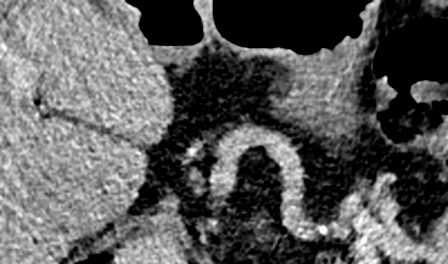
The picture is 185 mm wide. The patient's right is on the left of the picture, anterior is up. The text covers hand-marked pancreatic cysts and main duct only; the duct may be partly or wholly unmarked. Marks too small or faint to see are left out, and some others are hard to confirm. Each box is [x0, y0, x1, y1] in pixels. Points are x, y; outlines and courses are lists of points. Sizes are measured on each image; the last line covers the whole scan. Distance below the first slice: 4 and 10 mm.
Contrast-enhanced CT of the pancreas, 3 axial slices from top to bottom, soft-tissue window.
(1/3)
There is a pancreatic cystic lesion, measuring about 4 mm on this slice. Position of the cyst: (363, 183).
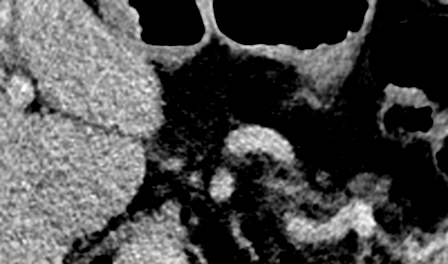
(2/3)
Pancreatic cystic lesion, about 13 by 11 mm in this plane. Cyst at [348, 173, 376, 199].
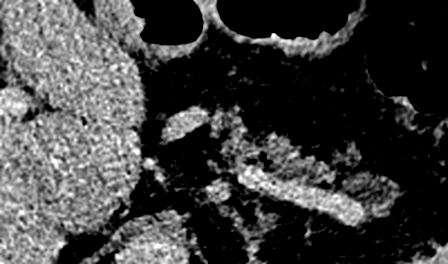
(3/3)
Pancreatic cystic lesion, about 19 by 12 mm in this plane. Its attenuation is about 5 HU. Cyst at [348, 177, 392, 205].
IMPRESSION: Pancreatic cystic lesion, up to 21 mm.